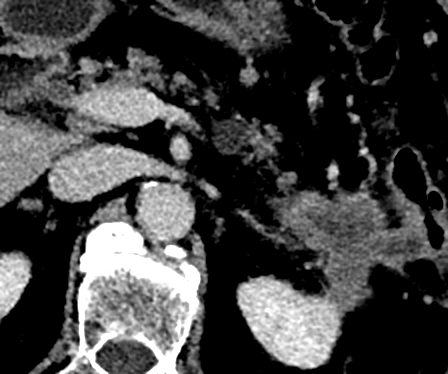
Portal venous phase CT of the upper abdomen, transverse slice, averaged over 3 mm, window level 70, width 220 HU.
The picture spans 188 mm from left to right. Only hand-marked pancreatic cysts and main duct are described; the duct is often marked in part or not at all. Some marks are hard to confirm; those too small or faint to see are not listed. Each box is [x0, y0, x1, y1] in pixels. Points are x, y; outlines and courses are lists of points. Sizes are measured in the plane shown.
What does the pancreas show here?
A cyst is seen in the pancreas; it measures about 16 x 15 mm here. Its attenuation is about 5 HU. Cyst at [211, 119, 247, 154].